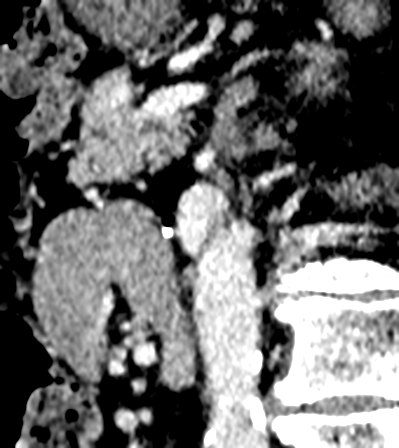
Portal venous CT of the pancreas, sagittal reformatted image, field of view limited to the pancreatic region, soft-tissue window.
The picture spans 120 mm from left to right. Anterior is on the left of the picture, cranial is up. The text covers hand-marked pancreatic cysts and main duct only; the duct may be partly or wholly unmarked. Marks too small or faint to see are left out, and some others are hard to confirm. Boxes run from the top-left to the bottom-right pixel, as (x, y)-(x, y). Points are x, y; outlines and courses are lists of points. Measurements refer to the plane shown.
Description: Pancreatic cystic lesion, about 4 mm in this plane. It lies about 6 mm from the main duct. The main duct crosses this plane, about 2 mm wide. Cyst: (91, 159). Position of the main duct: (96, 132).
Summary: Cystic lesion in the pancreas. Main duct up to about 2 mm wide where seen.